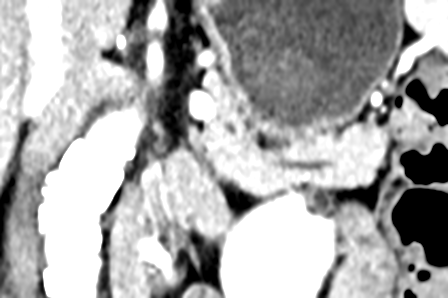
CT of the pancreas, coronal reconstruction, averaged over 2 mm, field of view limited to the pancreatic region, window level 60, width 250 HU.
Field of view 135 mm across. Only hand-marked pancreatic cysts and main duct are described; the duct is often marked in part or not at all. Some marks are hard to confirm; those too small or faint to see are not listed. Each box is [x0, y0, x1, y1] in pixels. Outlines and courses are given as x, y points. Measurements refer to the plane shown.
No pancreatic cyst is seen on this plane. The main pancreatic duct meets this plane in two places, about 2 mm in caliber. Position of the first duct segment: (229, 127). The second duct segment runs through 284,164 322,164.